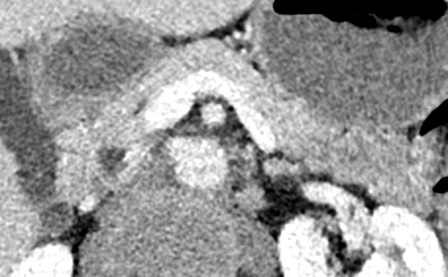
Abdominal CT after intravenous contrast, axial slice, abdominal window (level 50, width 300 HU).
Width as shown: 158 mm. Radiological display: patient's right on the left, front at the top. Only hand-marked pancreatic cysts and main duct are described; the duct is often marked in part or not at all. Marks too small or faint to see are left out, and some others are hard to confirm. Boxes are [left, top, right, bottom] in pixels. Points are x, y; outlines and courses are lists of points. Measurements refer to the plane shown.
No pancreatic cyst is seen on this slice. The main duct is cut in two separate segments on this slice, about 3 mm wide. Position of the first duct segment: (141, 104). Second duct segment: (195, 59).